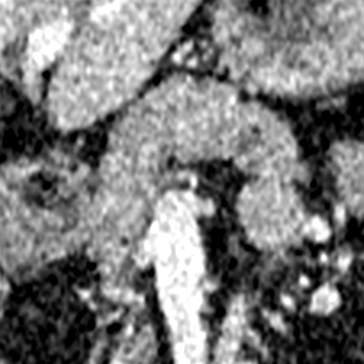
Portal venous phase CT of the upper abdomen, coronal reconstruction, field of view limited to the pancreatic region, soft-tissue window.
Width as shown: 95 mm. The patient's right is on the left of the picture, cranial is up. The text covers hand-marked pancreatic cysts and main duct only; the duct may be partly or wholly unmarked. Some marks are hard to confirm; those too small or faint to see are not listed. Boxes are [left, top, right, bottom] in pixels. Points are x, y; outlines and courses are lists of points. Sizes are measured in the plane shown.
- Cysts: There is a pancreatic cyst, measuring about 8 x 4 mm on this plane.
- Position: Cyst: [238, 128, 260, 151].
- Impression: Pancreatic cyst, up to 8 mm.